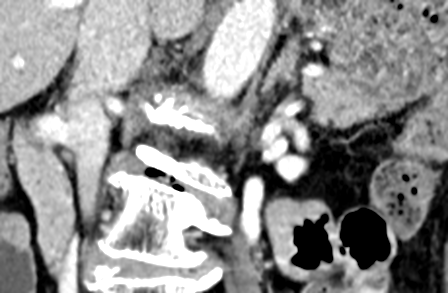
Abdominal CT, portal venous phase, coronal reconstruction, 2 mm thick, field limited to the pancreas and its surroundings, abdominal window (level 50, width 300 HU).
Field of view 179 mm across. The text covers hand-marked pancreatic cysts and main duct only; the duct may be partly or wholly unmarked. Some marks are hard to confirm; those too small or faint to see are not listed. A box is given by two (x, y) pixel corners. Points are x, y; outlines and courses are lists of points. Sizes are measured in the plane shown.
This plane does not pass through a cyst. The main pancreatic duct is cut across, about 2 mm in caliber. Position of the main duct: (340, 108).